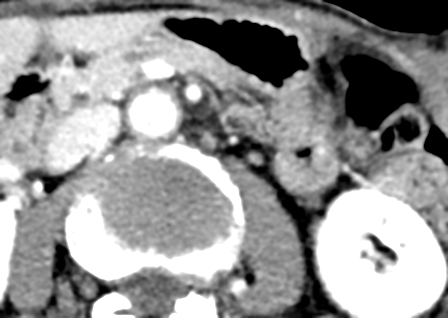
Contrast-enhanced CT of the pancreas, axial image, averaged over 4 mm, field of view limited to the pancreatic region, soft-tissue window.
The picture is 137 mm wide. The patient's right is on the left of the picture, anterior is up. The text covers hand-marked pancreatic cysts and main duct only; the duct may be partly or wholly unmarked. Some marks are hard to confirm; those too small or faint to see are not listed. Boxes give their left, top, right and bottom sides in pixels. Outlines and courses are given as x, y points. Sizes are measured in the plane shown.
Description: The main pancreatic duct is cut across, about 2 mm in caliber. Position of the main duct: (133, 56).
Conclusion: Main pancreatic duct up to about 2 mm in this view.